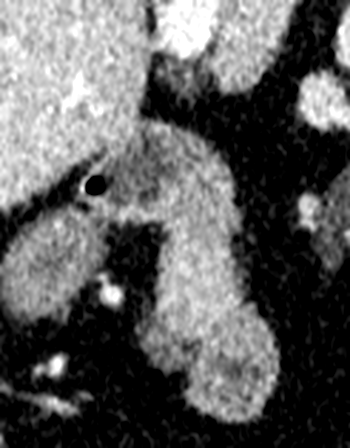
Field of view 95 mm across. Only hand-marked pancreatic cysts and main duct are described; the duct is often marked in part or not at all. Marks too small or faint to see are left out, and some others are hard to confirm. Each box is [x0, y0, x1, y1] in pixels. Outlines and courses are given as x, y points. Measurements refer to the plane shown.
Contrast-enhanced CT of the pancreas, sagittal reconstruction, 2 mm thick, field limited to the pancreas and its surroundings, soft-tissue window.
Description: There is a pancreatic cyst, measuring about 9 mm on this plane. Its attenuation is about 25 HU. Cyst: [152, 340, 182, 372].
Impression: Pancreatic cyst.